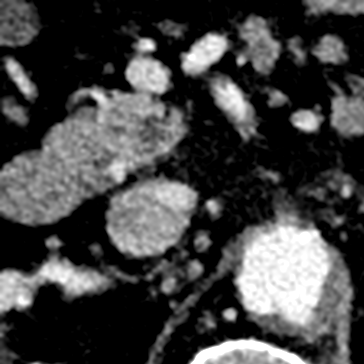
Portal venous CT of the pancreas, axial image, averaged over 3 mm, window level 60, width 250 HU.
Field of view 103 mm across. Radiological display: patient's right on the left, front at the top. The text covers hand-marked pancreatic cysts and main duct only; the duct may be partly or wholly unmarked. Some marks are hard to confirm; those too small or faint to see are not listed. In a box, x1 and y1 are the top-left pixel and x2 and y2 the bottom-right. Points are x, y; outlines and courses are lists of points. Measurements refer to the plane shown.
There is a pancreatic cyst, measuring about 9 by 6 mm on this slice. Outline of the cyst: 149,115 153,115 156,119 157,134 149,144 140,144 136,141 136,136 141,128 140,119.